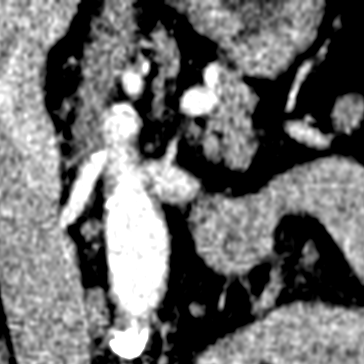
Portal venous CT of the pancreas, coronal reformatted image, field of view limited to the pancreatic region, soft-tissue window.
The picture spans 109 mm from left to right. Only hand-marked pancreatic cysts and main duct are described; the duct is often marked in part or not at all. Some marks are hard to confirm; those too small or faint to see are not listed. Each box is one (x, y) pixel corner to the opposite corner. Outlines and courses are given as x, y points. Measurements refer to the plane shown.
On this image: This plane shows a cyst in the pancreas, about 4 mm. Cyst at (219, 136).
Impression: Cyst in the pancreas.